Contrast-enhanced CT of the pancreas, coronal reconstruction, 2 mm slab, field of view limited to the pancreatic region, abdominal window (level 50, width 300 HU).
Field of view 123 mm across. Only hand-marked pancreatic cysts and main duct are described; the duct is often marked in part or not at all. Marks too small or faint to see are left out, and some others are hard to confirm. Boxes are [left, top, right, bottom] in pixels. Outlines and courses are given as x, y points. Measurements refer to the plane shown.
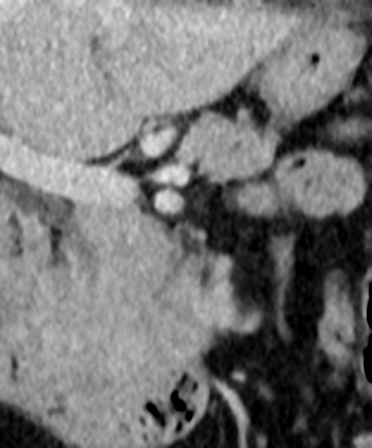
The main duct crosses this plane, about 3 mm in diameter. Position of the main duct: (236, 145).